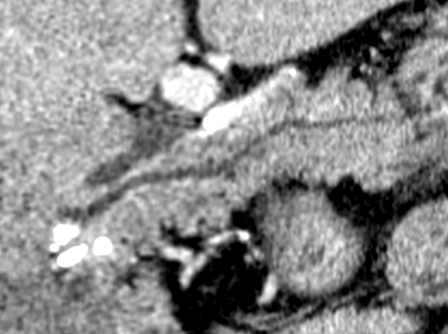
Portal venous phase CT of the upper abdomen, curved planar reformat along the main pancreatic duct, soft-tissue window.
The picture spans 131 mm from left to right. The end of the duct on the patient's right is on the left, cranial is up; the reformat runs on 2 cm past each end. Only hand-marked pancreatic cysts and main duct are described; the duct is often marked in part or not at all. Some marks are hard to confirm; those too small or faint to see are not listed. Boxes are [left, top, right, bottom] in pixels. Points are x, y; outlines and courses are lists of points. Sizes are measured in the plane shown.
{"main duct": "The longest visible stretch of the main duct spans about 65 mm, with one further segment on this reformat; it is 2 to 4 mm in caliber.", "position": "The first duct segment runs through 66,213 104,204 145,178 183,173 231,167 260,138. The second duct segment runs through 271,131 298,123 329,125 347,120 377,120.", "impression": "Main duct up to about 4 mm wide where seen."}